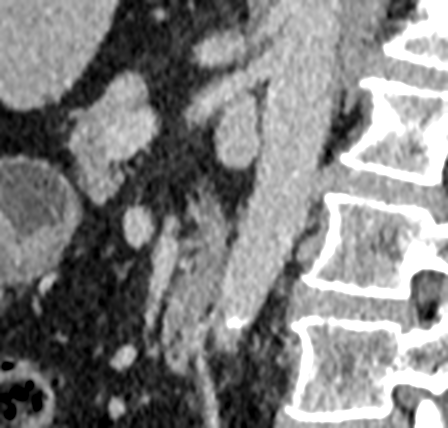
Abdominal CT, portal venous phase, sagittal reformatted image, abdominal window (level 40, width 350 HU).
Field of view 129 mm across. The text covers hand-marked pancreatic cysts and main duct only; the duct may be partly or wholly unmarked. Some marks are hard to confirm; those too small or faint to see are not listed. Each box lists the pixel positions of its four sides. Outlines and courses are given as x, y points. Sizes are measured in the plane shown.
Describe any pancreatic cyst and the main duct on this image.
This plane does not pass through a cyst. The main pancreatic duct is cut across, about 2 mm in diameter. Position of the main duct: (91, 141).